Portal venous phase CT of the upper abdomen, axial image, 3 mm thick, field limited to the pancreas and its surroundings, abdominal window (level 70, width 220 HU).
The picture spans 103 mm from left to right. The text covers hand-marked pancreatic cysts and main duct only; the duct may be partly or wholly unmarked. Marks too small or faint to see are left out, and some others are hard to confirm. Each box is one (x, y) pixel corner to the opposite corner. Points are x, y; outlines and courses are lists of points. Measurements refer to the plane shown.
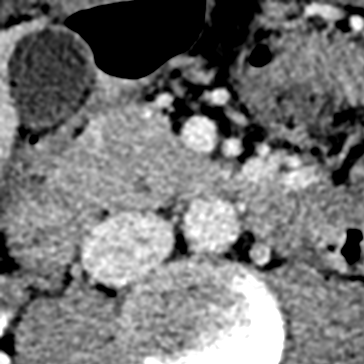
On this image: Pancreatic cystic lesion, about 5 mm in this plane. Cyst: (139, 185).
Conclusion: Pancreatic cystic lesion.